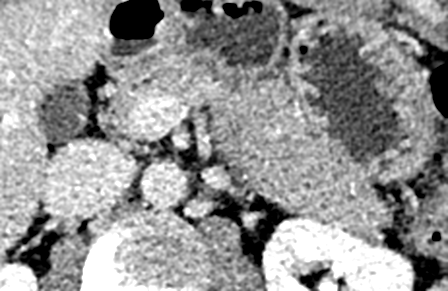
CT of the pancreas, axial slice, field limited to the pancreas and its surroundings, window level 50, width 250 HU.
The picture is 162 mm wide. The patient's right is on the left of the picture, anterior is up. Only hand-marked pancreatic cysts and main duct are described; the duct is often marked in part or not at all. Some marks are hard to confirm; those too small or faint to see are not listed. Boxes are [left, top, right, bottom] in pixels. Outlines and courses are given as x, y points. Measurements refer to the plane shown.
FINDINGS: There is a pancreatic cyst, measuring about 3 mm on this slice. The main duct crosses this plane, about 2 mm in caliber. Position of the cyst: (134, 86). Main duct: (145, 81).
Summary: Cyst in the pancreas. Main duct up to about 2 mm wide where seen.